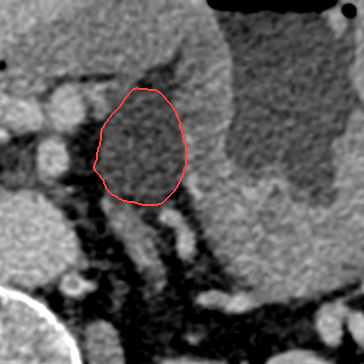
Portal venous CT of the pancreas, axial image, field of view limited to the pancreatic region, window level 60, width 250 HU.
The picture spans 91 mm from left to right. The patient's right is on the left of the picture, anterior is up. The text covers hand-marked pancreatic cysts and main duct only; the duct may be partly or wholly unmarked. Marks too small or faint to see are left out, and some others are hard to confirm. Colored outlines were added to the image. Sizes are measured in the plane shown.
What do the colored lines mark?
The structure outlined in red is a cystic lesion of the pancreas. A cystic lesion is seen in the pancreas; it measures about 2.9 x 2.3 cm here. Its attenuation is about 5 HU.